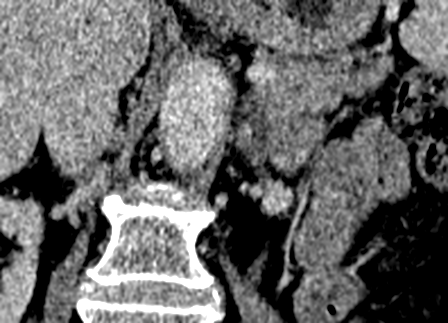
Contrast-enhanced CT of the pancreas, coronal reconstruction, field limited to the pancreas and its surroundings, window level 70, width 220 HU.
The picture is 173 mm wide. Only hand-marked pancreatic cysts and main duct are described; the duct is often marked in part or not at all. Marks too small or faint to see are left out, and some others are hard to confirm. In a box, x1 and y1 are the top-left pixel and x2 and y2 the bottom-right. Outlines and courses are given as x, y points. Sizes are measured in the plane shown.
On this image: This plane does not pass through a cyst. The main duct crosses this plane, about 2 mm wide. Main duct at (297, 87).
Conclusion: Main pancreatic duct up to about 2 mm in this view.